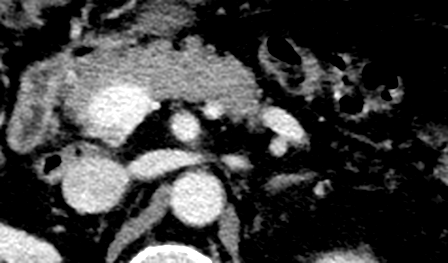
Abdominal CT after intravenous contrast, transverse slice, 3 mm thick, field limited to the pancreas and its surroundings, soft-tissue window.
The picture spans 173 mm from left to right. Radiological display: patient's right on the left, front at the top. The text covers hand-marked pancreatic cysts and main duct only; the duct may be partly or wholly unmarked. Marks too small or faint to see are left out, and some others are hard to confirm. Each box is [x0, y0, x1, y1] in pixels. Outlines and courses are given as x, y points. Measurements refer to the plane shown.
- Cysts: This slice does not pass through a cyst.
- Main duct: The main pancreatic duct is cut across, about 2 mm in caliber.
- Position: Position of the main duct: (184, 66).
- Impression: Main duct up to about 2 mm wide where seen.